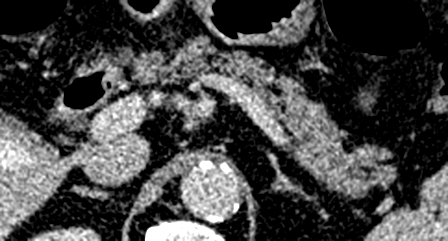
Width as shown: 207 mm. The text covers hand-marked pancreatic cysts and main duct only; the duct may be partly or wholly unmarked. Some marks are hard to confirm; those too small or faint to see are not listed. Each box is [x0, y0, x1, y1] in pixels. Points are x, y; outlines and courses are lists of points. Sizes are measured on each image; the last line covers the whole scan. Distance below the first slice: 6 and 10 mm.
Portal venous phase CT of the upper abdomen, series of 3 axial images, cranial to caudal, soft-tissue window.
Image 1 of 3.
There is a pancreatic cystic lesion, measuring about 9 x 7 mm on this slice. Cyst at [117, 48, 131, 64].
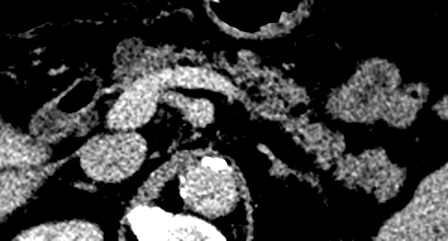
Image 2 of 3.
There is a pancreatic cystic lesion, measuring about 15 x 12 mm on this slice. Cyst at [115, 38, 143, 67].
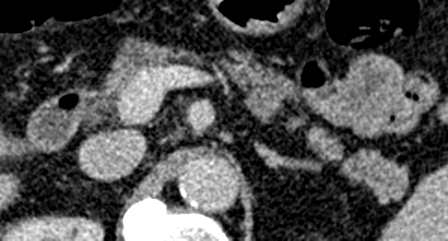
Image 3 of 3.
Pancreatic cystic lesion, about 13 by 10 mm in this plane. Cyst: [122, 38, 142, 64].
IMPRESSION: One cystic lesion in the pancreas, 18 mm.